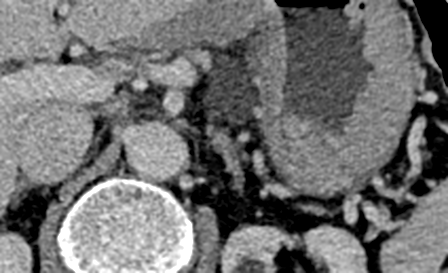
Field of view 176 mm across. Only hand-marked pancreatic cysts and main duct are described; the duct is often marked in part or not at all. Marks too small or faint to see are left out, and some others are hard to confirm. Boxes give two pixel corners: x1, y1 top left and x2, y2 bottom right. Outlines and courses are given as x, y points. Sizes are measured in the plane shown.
Contrast-enhanced CT of the pancreas, axial slice, abdominal window (level 60, width 250 HU).
Findings: There is a pancreatic cyst, measuring about 2.8 x 2.2 cm on this slice. It measures about 5 HU. Cyst: x1=202 y1=55 x2=256 y2=125.
Impression: Pancreatic cyst, up to 28 mm.